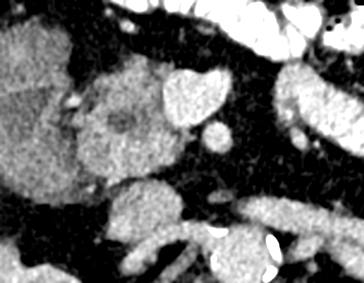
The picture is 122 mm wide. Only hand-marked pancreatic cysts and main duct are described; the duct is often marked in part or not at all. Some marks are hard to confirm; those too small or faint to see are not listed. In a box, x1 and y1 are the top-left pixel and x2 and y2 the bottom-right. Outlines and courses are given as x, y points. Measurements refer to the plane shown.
Abdominal CT, portal venous phase, axial slice, averaged over 3 mm, field of view limited to the pancreatic region, abdominal window (level 50, width 250 HU).
On this image: A cyst is seen in the pancreas; it measures about 10 by 7 mm here. It measures about 15 HU, against about 90 HU in the tissue around it. The main duct crosses this plane, about 3 mm wide. Cyst: x1=107 y1=110 x2=136 y2=132. Position of the main duct: (143, 111).
Summary: Cyst in the pancreas. Main duct up to about 3 mm wide where seen.